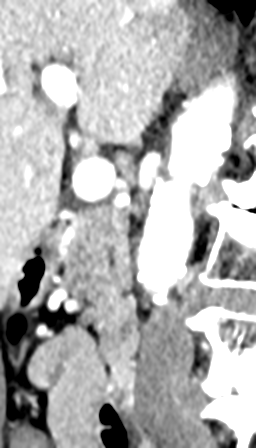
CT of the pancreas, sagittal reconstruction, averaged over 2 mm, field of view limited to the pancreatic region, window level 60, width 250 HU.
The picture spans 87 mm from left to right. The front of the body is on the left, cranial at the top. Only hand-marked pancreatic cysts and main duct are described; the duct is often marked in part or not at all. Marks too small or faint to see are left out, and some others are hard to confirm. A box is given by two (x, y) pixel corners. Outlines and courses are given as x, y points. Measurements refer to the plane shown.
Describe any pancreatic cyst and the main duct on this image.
This plane does not pass through a cyst. The main pancreatic duct meets this plane in two places, about 3 mm wide. Position of the first duct segment: (87, 204). The second duct segment runs through (110, 250) (111, 266).